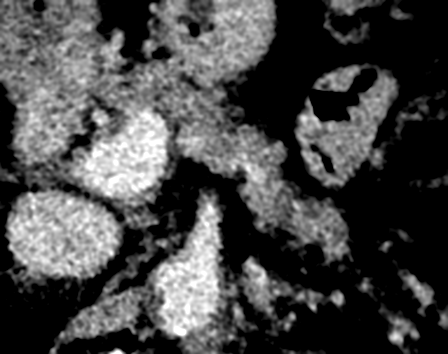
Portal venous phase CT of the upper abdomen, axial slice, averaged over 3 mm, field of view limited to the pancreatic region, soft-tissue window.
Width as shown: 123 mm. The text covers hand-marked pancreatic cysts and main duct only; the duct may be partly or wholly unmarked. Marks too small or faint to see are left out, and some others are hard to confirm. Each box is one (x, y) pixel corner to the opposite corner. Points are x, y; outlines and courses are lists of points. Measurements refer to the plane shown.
{"cysts": "There is a pancreatic cyst, measuring about 11 x 5 mm on this slice.", "position": "The edge of the cyst runs through 285,188 289,188 293,192 294,214 289,226 281,227 279,224 281,214 276,205 276,197.", "impression": "Cyst in the pancreas."}